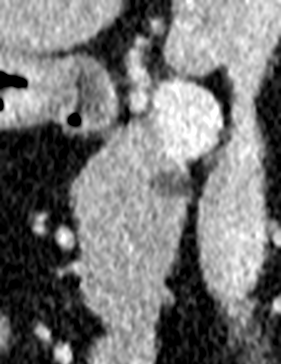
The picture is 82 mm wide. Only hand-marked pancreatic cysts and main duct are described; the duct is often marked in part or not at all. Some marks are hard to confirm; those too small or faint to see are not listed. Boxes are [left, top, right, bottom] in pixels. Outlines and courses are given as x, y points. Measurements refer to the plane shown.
Abdominal CT, portal venous phase, sagittal reconstruction, 2 mm slab, window level 40, width 350 HU.
Description: A cyst is seen in the pancreas; it measures about 12 x 8 mm here. It measures about 5 HU. The edge of the cyst runs through 170,170 175,170 182,178 191,180 191,185 184,195 174,197 164,196 150,185 150,181 155,175.
Conclusion: Pancreatic cyst.